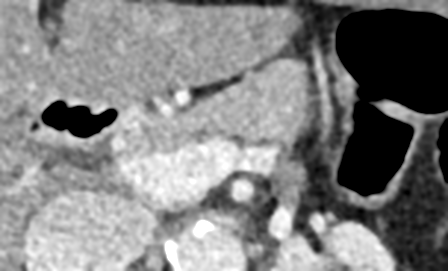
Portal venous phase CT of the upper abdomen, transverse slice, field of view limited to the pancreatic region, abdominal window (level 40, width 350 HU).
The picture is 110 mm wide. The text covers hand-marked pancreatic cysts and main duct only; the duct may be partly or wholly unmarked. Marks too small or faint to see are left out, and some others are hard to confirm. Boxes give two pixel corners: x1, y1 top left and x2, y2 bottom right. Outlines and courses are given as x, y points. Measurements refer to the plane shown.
No pancreatic cyst is seen on this slice. The main pancreatic duct is cut across, about 2 mm in diameter. Position of the main duct: (201, 133).